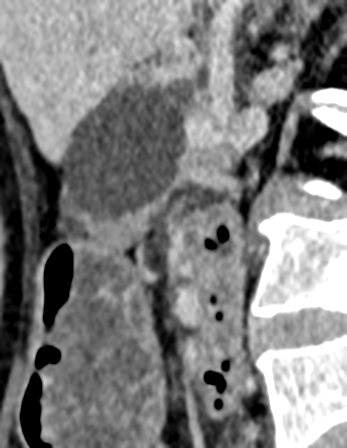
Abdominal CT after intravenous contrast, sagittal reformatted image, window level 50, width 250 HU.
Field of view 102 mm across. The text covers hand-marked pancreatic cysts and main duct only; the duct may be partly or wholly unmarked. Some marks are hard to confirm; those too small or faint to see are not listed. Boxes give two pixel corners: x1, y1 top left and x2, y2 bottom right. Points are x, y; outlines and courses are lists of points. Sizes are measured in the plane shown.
Description: A cyst is seen in the pancreas; it measures about 5.0 x 3.3 cm here. It measures about 10 HU, against about 70 HU in the tissue around it. The edge of the cyst runs through 174,85 192,86 192,90 188,97 188,103 181,109 185,140 183,153 170,185 157,198 139,209 120,217 106,219 100,223 91,221 66,199 67,175 62,166 62,157 75,127 90,109 117,92 130,88 163,88.
Conclusion: Pancreatic cyst.